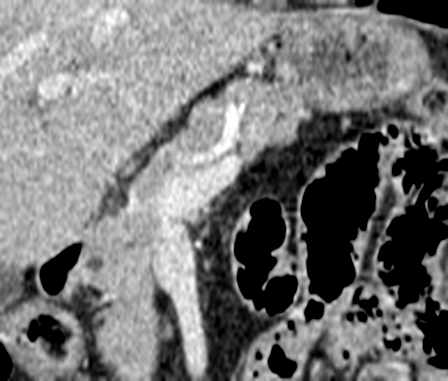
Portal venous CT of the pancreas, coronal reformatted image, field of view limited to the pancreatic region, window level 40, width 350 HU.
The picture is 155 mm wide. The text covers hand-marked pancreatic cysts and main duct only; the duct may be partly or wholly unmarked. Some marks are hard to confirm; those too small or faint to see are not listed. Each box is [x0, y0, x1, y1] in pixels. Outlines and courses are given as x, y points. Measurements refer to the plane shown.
- Cysts: Two pancreatic cystic lesions are seen on this plane. From left to right on the picture: The first is about 9 x 6 mm. The second measures about 5 mm.
- Measurements: The distance from the first to the main pancreatic duct is about 10 mm.
- Main duct: The main duct crosses this plane, about 2 mm wide.
- Position: Outline of the first cyst: 95,248 99,248 97,253 102,260 102,266 97,270 92,271 85,267 84,264. Second cyst: [274, 110, 284, 123]. Main duct: (129, 244).
- Impression: Two pancreatic cysts in this view. Main pancreatic duct up to about 2 mm in this view.